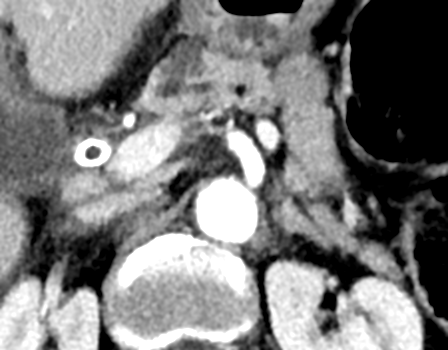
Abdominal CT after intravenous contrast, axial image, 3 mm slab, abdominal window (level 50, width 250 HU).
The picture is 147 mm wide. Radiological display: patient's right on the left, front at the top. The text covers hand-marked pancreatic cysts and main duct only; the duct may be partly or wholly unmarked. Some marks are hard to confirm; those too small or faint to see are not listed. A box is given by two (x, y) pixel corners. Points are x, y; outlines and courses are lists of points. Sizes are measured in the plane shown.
{"cysts": "A cyst is seen in the pancreas; it measures about 22 x 12 mm here.", "measurements": "Its attenuation is about 30 HU.", "main duct": "The main duct crosses this plane, about 3 mm in diameter.", "position": "The edge of the cyst runs through (183, 40) (195, 41) (198, 44) (201, 72) (198, 74) (188, 74) (184, 78) (184, 84) (180, 91) (165, 98) (157, 92) (158, 87) (167, 78) (161, 71) (160, 65) (167, 59) (172, 48) (178, 42). Position of the main duct: (200, 87).", "impression": "Cyst in the pancreas. Main pancreatic duct up to about 3 mm in this view."}